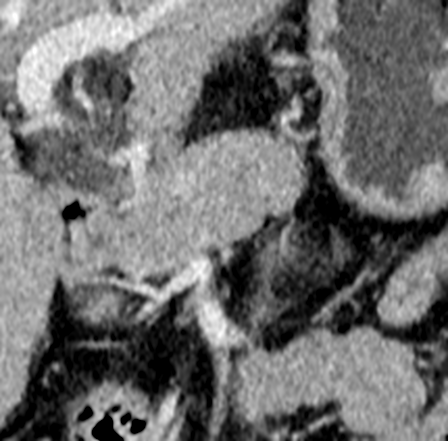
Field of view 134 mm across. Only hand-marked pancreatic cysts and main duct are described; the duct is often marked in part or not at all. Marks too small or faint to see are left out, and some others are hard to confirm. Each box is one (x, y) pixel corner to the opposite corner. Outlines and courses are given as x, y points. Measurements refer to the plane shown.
CT of the pancreas, coronal reconstruction, 2 mm thick, abdominal window (level 50, width 300 HU).
{"cysts": "No pancreatic cyst is seen on this plane.", "main duct": "The main duct is cut in two separate segments on this plane, about 2 mm wide.", "position": "First duct segment at (171, 216). Second duct segment: (243, 168).", "impression": "Main duct up to about 2 mm wide where seen."}